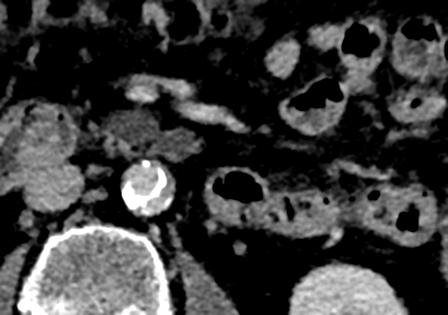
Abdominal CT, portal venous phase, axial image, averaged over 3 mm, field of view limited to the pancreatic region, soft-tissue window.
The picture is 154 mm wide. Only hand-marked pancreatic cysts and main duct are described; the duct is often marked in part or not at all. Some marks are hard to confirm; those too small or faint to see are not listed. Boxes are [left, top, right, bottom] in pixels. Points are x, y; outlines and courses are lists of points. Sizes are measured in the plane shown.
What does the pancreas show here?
A single pancreatic lesion appears as two separate cystic areas that join on other planes. From left to right on the picture: The first measures about 16 by 11 mm. The second measures about 15 by 10 mm. The first and second lie within 3 mm of each other; together they span about 31 x 14 mm. The first measures about 5 HU. The attenuation of the second is about 10 HU. The edge of the first part runs through 128,110 147,111 155,119 157,125 156,131 150,135 134,140 126,140 117,136 112,130 112,118 116,113 125,112. Outline of the second part: 175,131 191,132 197,140 197,148 194,152 181,158 165,158 155,149 155,142 159,138.